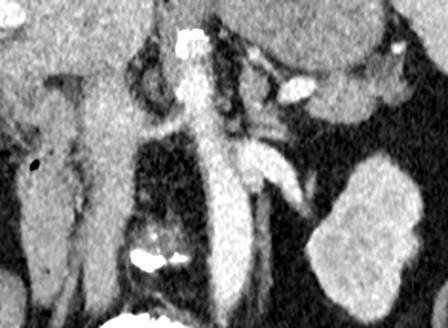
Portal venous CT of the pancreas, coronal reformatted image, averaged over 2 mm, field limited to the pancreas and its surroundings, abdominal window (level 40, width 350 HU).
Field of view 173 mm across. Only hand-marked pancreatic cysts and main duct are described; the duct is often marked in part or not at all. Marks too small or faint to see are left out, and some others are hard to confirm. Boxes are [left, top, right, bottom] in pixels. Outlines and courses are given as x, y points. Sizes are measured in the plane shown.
{"cysts": "This plane shows a cyst in the pancreas, about 14 x 11 mm.", "measurements": "Its attenuation is about 10 HU.", "position": "Outline of the cyst: 375,54 381,56 390,55 396,65 396,69 401,73 399,75 392,76 378,83 371,77 367,76 366,69 368,62 370,58.", "impression": "Pancreatic cyst."}